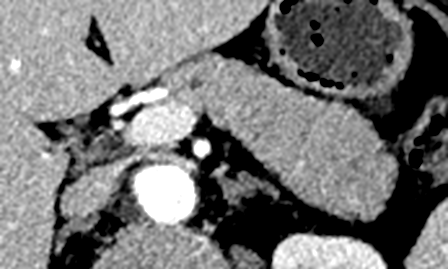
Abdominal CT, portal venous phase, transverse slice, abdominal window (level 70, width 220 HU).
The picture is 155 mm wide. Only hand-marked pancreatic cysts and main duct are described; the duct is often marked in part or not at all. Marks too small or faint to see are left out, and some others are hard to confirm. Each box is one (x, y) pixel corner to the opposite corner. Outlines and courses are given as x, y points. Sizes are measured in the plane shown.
{"main duct": "The main duct is cut in three separate segments on this slice, about 3 mm wide.", "position": "First duct segment: (194, 83). Second duct segment: (303, 135). Position of the third duct segment: (334, 158).", "impression": "Main duct up to about 3 mm wide where seen."}